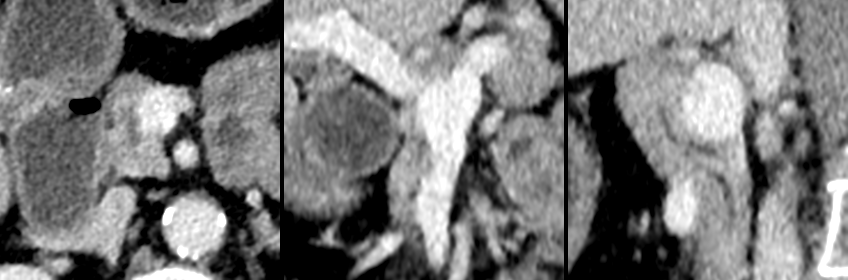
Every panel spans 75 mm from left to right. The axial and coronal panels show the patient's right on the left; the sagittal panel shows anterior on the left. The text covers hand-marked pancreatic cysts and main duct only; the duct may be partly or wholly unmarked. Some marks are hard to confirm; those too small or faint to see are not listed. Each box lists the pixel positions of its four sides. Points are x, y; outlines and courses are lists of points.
Abdominal CT, portal venous phase, three planes through a lesion (from the left: axial, coronal, sagittal), window level 60, width 250 HU.
{"lesion": "All three panels show a cyst in the pancreas. Dimensions on these planes: 3 (transverse) x 8 (AP) x 4 (craniocaudal) mm.", "main duct": "The main pancreatic duct is visible on the sagittal panel, about 3 mm wide.", "position": "Cyst on the axial panel: left=128, top=118, right=139, bottom=144. Cyst on the coronal panel at (423, 147). Cyst on the sagittal panel at left=684, top=142, right=713, bottom=155.", "impression": "Pancreatic cyst, up to 8 mm."}